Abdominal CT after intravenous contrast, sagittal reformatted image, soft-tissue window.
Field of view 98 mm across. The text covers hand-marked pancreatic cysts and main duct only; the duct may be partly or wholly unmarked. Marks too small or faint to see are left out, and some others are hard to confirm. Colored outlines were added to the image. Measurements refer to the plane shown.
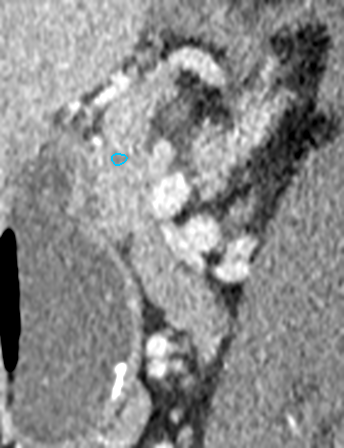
The structure outlined in blue is the main pancreatic duct. No pancreatic cyst is seen on this plane. The main pancreatic duct is cut across, about 2 mm wide.